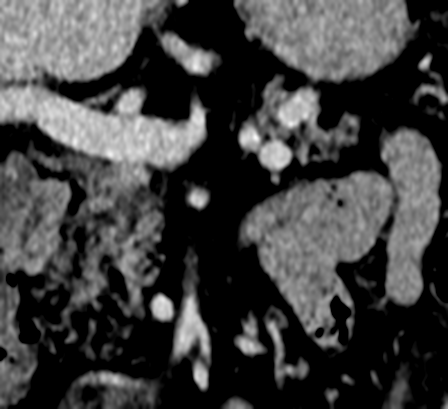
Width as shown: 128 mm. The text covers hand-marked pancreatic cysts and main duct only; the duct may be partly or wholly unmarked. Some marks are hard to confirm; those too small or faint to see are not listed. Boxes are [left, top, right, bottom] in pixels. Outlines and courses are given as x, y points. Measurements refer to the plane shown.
Abdominal CT after intravenous contrast, coronal reconstruction, averaged over 2 mm, field limited to the pancreas and its surroundings, window level 70, width 220 HU.
Findings: There is a pancreatic cyst, measuring about 15 by 8 mm on this plane. Position of the cyst: [113, 185, 164, 222].
IMPRESSION: Cyst in the pancreas.